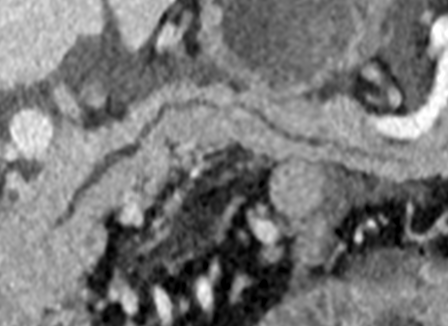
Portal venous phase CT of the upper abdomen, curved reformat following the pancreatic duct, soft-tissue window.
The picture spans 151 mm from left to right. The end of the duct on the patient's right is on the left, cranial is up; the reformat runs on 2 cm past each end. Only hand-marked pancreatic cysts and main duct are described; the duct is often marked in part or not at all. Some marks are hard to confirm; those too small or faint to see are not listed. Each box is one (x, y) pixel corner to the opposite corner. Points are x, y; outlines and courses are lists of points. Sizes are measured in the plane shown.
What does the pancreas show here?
The main duct can be followed for about 135 mm on this reformat, 2 to 4 mm in caliber. Course of the main duct: 57,225 106,164 164,108 248,109 315,141 389,157.